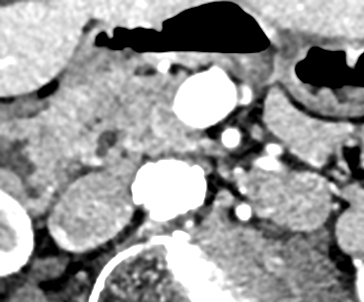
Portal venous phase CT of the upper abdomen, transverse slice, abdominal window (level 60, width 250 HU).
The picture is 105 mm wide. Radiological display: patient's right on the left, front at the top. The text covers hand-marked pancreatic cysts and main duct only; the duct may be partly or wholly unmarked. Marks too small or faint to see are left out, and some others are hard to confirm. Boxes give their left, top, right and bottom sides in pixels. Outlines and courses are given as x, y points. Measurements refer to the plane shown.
Findings: Pancreatic cyst, about 4 mm in this plane. The distance from it to the main pancreatic duct is about 4 mm. The main pancreatic duct is cut across, about 3 mm in caliber. Position of the cyst: (164, 114). Main duct at (147, 131).
IMPRESSION: Pancreatic cyst. Main pancreatic duct up to about 3 mm in this view.